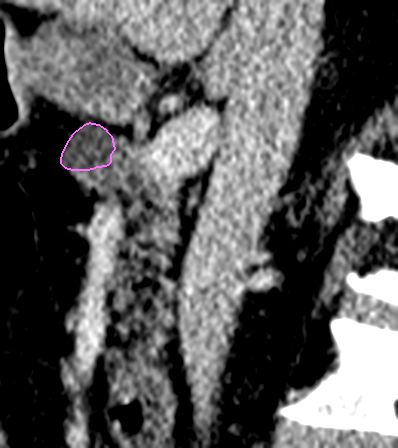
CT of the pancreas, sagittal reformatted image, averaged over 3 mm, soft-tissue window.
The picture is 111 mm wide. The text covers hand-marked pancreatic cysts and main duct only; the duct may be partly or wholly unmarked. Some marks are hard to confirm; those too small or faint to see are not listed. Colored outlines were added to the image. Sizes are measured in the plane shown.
- Outlines: The structure outlined in pink is a cystic lesion of the pancreas.
- Cysts: Pancreatic cystic lesion, about 1.6 x 1.2 cm in this plane.
- Measurements: Its attenuation is about 15 HU.
- Impression: 16 mm cystic lesion in the pancreas.